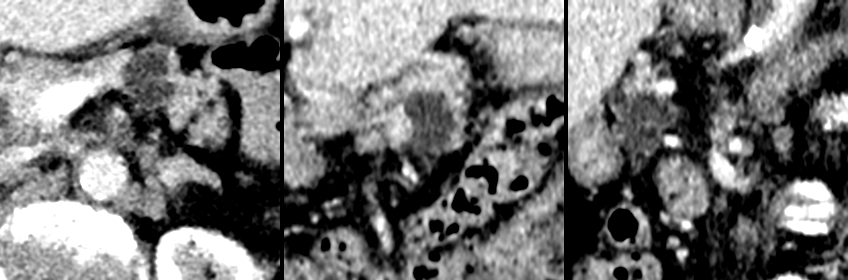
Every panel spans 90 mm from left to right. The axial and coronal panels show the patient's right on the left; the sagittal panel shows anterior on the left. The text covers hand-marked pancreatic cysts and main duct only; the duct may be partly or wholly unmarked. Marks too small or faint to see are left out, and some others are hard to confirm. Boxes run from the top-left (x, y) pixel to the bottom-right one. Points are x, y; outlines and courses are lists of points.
Portal venous CT of the pancreas, axial, coronal and sagittal images through one lesion, left to right, soft-tissue window.
- Lesion: All three panels show a cyst in the pancreas. On these planes it measures about 17 mm transverse, 19 mm anteroposterior and 21 mm craniocaudal. Its volume is about 3.2 mL.
- Measurements: It measures about 15 HU.
- Main duct: The main pancreatic duct is visible on the axial and coronal panels, about 3 mm in caliber.
- Position: The edge of the cyst on the axial panel runs through 147,49 161,52 165,56 168,66 168,72 165,78 174,86 174,90 169,96 153,105 144,105 138,102 127,90 121,74 126,62 134,53. Outline of the cyst on the coronal panel: 423,88 441,93 443,96 444,107 453,110 452,117 455,122 455,127 450,135 449,145 444,150 433,149 424,153 403,144 403,142 411,135 409,130 411,122 404,111 406,92 411,89. Outline of the cyst on the sagittal panel: 635,89 654,91 658,99 668,104 673,114 673,118 664,126 664,130 661,135 663,142 662,145 639,152 635,152 625,147 623,145 626,139 625,135 615,129 615,125 619,119 615,98 618,94 629,95.
- Impression: 21 mm cyst in the pancreas.